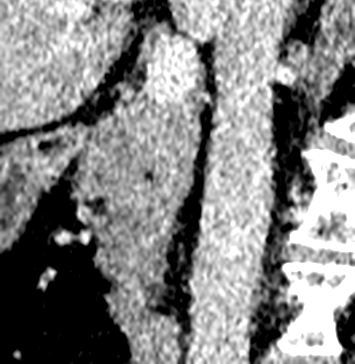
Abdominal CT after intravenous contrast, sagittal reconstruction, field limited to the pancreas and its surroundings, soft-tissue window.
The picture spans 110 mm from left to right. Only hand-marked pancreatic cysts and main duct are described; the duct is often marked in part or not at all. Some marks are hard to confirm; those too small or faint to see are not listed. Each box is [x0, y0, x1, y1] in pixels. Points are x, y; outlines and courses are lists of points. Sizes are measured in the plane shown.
Findings: Pancreatic cyst, about 4 mm in this plane. Position of the cyst: (149, 176).
Conclusion: Pancreatic cyst.